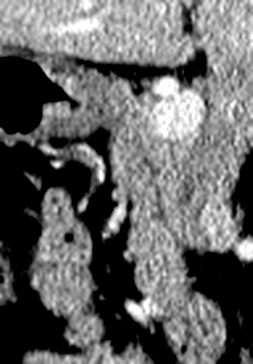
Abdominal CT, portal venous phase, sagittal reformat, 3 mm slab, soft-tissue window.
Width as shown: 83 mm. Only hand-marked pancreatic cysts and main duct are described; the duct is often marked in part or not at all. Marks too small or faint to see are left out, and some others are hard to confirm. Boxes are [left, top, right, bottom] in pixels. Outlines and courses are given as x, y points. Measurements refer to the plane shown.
Description: There is a pancreatic cystic lesion, measuring about 4 mm on this plane. Position of the cyst: (145, 160).
Conclusion: Cystic lesion in the pancreas.